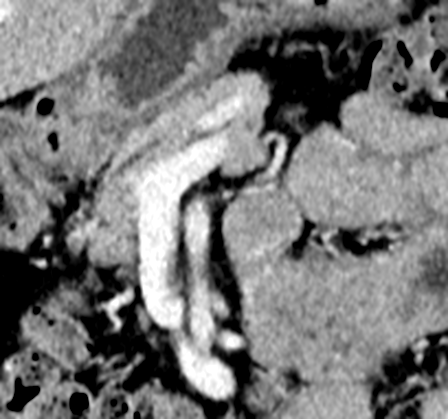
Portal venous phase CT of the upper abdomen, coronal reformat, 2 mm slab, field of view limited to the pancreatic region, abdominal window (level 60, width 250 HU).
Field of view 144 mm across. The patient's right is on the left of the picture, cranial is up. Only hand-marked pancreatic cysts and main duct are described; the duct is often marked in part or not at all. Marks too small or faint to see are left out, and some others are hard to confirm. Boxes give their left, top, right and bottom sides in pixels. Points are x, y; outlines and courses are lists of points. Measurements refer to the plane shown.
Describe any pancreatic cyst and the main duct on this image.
The main duct is cut in two separate segments on this plane, about 3 mm wide. Course of the first duct segment: (116, 174) (136, 156) (157, 142). Position of the second duct segment: (249, 125).